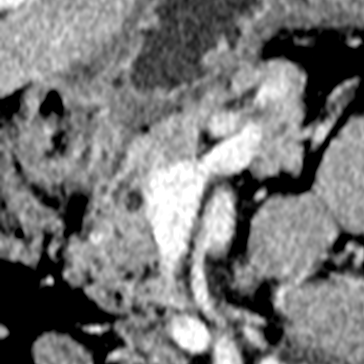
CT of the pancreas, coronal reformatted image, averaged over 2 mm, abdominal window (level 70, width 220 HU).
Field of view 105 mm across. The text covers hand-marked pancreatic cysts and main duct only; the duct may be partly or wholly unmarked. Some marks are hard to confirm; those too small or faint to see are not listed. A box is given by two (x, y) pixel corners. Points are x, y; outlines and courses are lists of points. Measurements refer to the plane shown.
Findings: This plane shows a cystic lesion in the pancreas, about 7 x 5 mm. The main pancreatic duct is cut across, about 3 mm wide. Position of the cyst: (126, 189)-(142, 212). Position of the main duct: (124, 184).
Impression: 7 mm cystic lesion in the pancreas. Main pancreatic duct up to about 3 mm in this view.